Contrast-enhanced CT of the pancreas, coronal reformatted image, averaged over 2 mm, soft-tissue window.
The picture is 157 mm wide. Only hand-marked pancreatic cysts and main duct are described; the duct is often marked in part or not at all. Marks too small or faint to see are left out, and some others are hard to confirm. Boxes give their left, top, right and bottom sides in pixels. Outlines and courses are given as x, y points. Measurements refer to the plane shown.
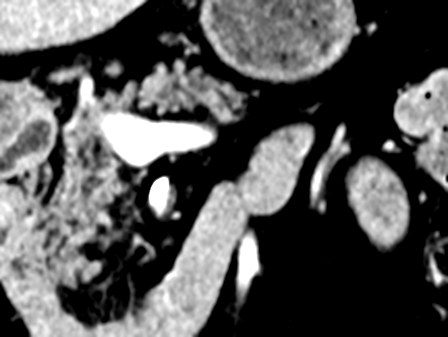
On this image: The main pancreatic duct is cut across, about 3 mm in diameter. Main duct: (202, 86).
Summary: Main duct up to about 3 mm wide where seen.